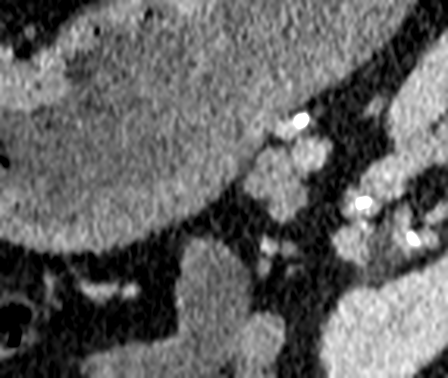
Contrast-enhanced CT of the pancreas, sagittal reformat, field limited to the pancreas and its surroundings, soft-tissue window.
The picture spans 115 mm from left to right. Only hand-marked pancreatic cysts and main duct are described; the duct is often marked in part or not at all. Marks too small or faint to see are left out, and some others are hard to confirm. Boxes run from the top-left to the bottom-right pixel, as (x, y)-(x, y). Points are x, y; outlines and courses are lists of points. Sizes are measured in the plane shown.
On this image: A cystic lesion is seen in the pancreas; it measures about 4 mm here. Cyst at (269, 169).
Impression: Cystic lesion in the pancreas.